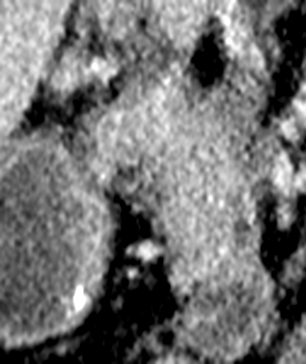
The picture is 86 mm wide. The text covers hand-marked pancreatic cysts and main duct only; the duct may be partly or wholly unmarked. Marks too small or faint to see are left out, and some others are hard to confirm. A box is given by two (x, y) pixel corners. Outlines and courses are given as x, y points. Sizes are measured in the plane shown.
Portal venous CT of the pancreas, sagittal reconstruction, 2 mm slab, field limited to the pancreas and its surroundings, window level 50, width 250 HU.
FINDINGS: One pancreatic cystic lesion appears as two separate parts on this plane. They are listed from left to right on the picture. The first is about 10 by 6 mm. The second measures about 8 x 4 mm. The first and second lie within 3 mm of each other; together they span about 15 x 9 mm. First part at (111, 163)-(141, 185). Position of the second part: (136, 181)-(160, 196).
Impression: Cystic lesion in the pancreas.